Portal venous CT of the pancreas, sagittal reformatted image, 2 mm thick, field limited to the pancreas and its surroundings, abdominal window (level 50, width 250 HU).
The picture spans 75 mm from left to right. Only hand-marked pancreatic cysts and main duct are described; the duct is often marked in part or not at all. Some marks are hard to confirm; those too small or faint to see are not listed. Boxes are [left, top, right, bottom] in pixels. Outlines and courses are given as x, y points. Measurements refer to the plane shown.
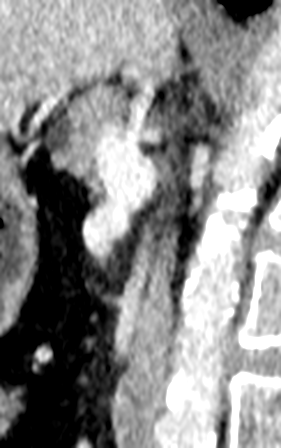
Findings: This plane shows a cyst in the pancreas, about 9 x 7 mm. It measures about 10 HU, against about 70 HU in the tissue around it. Outline of the cyst: 63,120 70,122 72,132 69,147 61,151 48,141 47,134 51,128.
Impression: 9 mm cyst in the pancreas.